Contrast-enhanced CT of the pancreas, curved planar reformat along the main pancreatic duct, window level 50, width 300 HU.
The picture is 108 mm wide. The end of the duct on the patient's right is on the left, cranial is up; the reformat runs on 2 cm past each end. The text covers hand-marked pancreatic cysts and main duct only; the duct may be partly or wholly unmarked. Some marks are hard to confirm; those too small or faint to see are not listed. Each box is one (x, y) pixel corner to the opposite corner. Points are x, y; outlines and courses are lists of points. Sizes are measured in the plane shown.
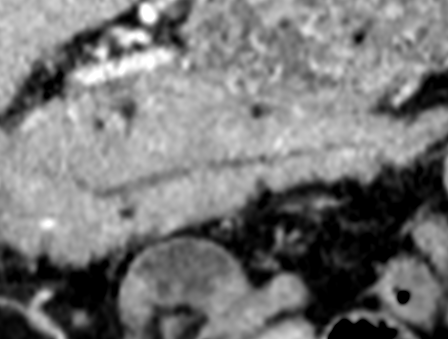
Findings: The main duct can be followed for about 70 mm on this reformat, about 3 mm in diameter. The main duct runs through 81,184 133,199 183,172 240,161 289,156 346,145.
Summary: Main duct up to about 3 mm wide where seen.